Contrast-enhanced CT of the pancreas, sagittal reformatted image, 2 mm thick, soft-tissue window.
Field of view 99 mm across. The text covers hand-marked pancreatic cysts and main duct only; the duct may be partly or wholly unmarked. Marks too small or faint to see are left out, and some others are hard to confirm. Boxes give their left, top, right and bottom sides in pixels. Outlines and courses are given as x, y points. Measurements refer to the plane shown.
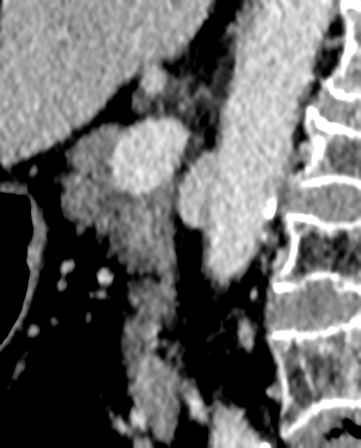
FINDINGS: The main pancreatic duct is cut across, about 2 mm in diameter. Main duct: (88, 173).
Conclusion: Main duct up to about 2 mm wide where seen.